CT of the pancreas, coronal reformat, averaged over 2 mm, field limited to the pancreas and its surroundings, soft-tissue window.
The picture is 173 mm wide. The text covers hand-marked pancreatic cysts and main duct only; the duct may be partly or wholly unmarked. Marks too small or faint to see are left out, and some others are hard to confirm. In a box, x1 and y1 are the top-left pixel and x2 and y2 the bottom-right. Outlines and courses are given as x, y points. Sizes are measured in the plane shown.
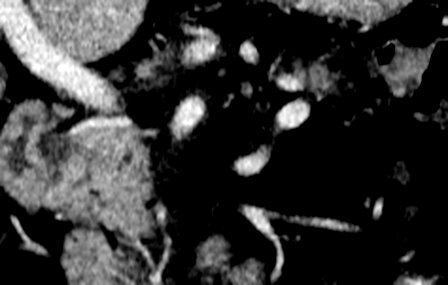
{"cysts": "This plane does not pass through a cyst.", "main duct": "The main duct crosses this plane, about 3 mm in caliber.", "position": "Main duct at (88, 174).", "impression": "Main pancreatic duct up to about 3 mm in this view."}